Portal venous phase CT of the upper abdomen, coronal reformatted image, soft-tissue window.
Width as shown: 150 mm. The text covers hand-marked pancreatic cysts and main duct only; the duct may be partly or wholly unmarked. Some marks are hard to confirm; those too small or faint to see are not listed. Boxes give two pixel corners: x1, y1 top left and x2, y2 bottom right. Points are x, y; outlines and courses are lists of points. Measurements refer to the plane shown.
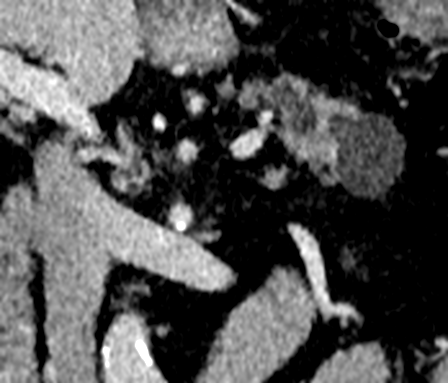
This plane shows two cystic lesions in the pancreas. From left to right on the picture: The first measures about 20 by 10 mm. The second is about 32 by 24 mm. The attenuation of the first is about 5 HU; the surrounding tissue measures about 45 HU. The second measures about 0 HU. Outline of the first cyst: 286,83 288,83 291,88 301,96 306,97 315,110 317,119 316,130 313,134 305,134 300,136 295,134 291,126 290,115 287,112 274,107 275,103 280,97 277,92 277,88. The edge of the second cyst runs through 334,115 348,119 364,118 376,120 382,125 388,126 395,130 395,134 400,141 406,160 401,176 382,193 380,198 374,200 358,194 353,194 348,191 342,183 335,166 337,160 336,142 331,135 327,124 328,120.